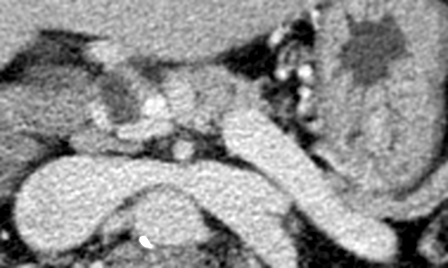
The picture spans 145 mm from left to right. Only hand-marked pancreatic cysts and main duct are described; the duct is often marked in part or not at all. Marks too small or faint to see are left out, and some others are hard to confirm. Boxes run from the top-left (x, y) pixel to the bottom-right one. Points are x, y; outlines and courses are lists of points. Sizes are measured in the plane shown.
Abdominal CT, portal venous phase, axial slice, 3 mm slab, abdominal window (level 50, width 300 HU).
On this image: The main duct is cut in two separate segments on this slice, about 3 mm in caliber. First duct segment: (231, 90). Second duct segment at (432, 197).
Conclusion: Main duct up to about 3 mm wide where seen.